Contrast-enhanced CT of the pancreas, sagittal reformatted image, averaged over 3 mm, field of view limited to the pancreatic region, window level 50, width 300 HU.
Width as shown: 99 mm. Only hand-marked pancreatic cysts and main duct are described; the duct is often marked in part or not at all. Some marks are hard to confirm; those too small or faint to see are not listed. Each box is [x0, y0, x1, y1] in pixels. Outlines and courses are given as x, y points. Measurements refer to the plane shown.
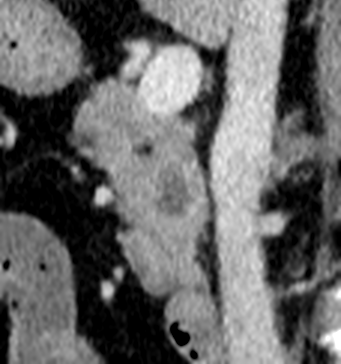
There are two pancreatic cystic lesions in view. From left to right on the picture: The first is about 7 x 6 mm. The second is about 15 by 10 mm. The attenuation of the second is about 35 HU; the surrounding tissue measures about 85 HU. Position of the first cyst: [132, 140, 154, 160]. Outline of the second cyst: 170,166 175,169 179,182 189,192 189,205 184,213 178,216 169,216 162,212 155,202 159,194 158,182 162,172.